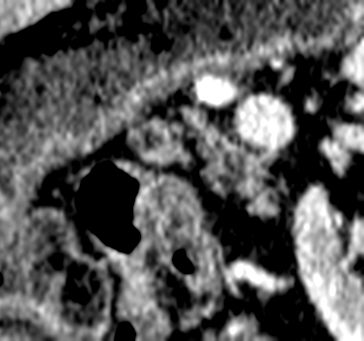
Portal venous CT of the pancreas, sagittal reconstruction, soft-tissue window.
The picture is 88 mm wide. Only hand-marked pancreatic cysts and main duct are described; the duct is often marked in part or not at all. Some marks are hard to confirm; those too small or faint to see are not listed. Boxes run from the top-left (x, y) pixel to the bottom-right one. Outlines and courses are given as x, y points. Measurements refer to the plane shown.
Description: A cyst is seen in the pancreas; it measures about 6 x 5 mm here. Cyst: (134, 129) to (158, 148).
Summary: Pancreatic cyst.